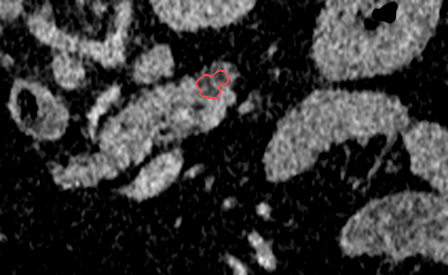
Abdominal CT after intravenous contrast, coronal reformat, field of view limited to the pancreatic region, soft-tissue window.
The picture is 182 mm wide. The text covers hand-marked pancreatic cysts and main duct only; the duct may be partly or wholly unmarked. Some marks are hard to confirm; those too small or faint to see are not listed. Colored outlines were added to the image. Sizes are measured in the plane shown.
The structure outlined in red is a cystic lesion of the pancreas. There is a pancreatic cyst, measuring about 13 x 10 mm on this plane. Its attenuation is about 0 HU; the surrounding tissue measures about 45 HU.